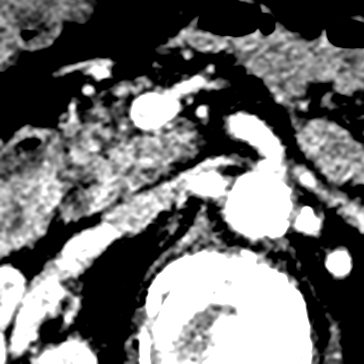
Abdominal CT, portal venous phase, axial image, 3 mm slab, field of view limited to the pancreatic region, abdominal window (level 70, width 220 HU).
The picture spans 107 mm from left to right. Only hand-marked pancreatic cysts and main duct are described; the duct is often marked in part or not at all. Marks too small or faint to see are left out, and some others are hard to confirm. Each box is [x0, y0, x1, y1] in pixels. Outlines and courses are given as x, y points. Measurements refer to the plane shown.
On this image: Pancreatic cystic lesion, about 9 by 5 mm in this plane. The edge of the cyst runs through 85,171 91,176 92,181 81,196 75,199 73,197 75,181 77,177.
Summary: Pancreatic cystic lesion.